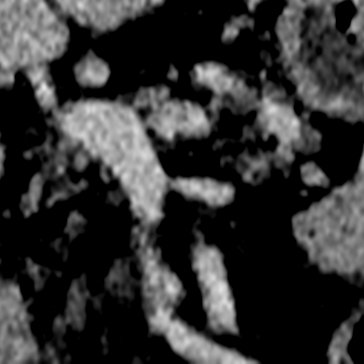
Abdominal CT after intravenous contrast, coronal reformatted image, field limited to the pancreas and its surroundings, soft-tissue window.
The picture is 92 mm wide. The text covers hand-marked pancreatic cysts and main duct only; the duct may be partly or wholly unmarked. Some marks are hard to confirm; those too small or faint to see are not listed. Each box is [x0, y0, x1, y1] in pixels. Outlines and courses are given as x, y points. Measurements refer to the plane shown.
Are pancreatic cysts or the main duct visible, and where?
This plane shows a cystic lesion in the pancreas, about 7 by 4 mm. Cyst at [119, 269, 137, 294].